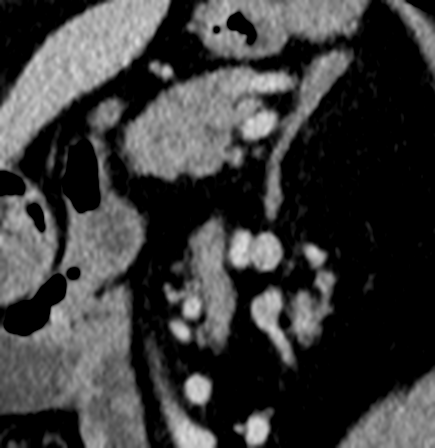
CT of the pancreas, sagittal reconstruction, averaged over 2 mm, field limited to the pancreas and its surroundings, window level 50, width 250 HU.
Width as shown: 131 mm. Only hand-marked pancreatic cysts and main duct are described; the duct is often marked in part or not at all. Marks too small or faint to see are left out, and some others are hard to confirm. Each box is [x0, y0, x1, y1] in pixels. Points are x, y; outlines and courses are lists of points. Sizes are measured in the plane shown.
FINDINGS: No pancreatic cyst is seen on this plane. The main pancreatic duct is cut across, about 3 mm in caliber. Position of the main duct: (158, 139).
Impression: Main duct up to about 3 mm wide where seen.